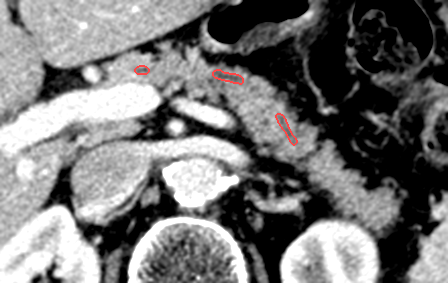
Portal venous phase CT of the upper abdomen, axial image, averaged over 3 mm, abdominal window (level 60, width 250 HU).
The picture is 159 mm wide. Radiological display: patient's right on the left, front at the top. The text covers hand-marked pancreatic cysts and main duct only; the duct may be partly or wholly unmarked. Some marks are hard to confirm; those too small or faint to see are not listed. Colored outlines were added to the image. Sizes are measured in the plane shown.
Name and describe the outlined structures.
The red outline marks the main pancreatic duct. The main pancreatic duct meets this plane in three places, about 3 mm in caliber.